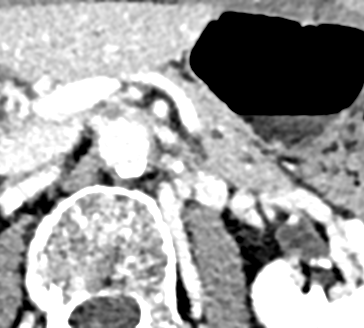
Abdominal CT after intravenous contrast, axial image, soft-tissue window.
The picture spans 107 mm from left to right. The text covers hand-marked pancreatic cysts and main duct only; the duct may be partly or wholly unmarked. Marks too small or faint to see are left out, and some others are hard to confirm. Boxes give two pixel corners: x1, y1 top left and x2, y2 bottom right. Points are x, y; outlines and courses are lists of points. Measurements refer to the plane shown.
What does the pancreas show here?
There is a pancreatic cyst, measuring about 4 mm on this slice. The main duct crosses this plane, about 2 mm in caliber. Cyst at (214, 134). Main duct: (247, 158).